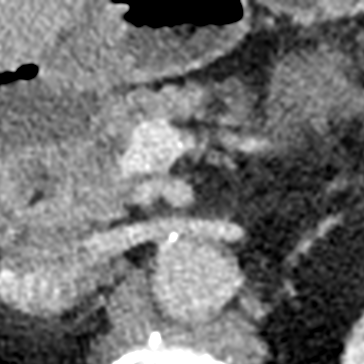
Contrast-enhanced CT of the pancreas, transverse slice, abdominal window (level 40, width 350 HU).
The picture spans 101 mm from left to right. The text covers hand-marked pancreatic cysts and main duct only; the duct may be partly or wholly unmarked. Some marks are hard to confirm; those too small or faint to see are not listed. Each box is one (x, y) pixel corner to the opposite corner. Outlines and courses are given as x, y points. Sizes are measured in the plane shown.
FINDINGS: There is a pancreatic cystic lesion, measuring about 6 x 5 mm on this slice. The main duct is cut in two separate segments on this slice, 4 to 6 mm in caliber. Position of the cyst: (222, 80) to (241, 99). First duct segment: (113, 147). Second duct segment: (131, 113).
IMPRESSION: Cystic lesion in the pancreas. Main duct up to about 6 mm wide where seen.